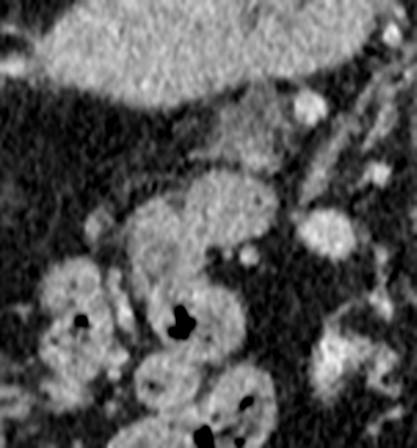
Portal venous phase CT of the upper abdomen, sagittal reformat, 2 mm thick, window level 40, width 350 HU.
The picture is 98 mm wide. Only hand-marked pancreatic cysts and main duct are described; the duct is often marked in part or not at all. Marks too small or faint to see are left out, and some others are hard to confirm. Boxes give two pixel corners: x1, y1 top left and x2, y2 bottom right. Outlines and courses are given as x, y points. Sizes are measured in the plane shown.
Pancreatic cystic lesion, about 15 by 10 mm in this plane. It measures about 10 HU. Cyst at x1=219 y1=86 x2=272 y2=140.